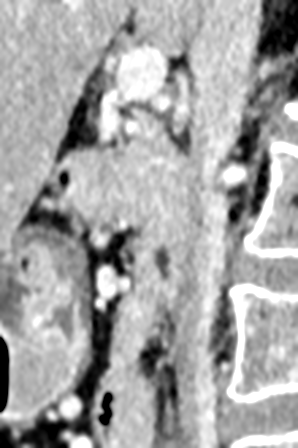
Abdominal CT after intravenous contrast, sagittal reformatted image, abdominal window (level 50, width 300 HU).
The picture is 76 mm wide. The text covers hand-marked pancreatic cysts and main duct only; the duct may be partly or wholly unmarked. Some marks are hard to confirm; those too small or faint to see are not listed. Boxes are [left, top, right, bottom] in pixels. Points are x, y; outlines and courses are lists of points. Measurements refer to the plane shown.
- Cysts: No pancreatic cyst is seen on this plane.
- Main duct: The main duct crosses this plane, about 3 mm wide.
- Position: Main duct: (162, 256).
- Impression: Main pancreatic duct up to about 3 mm in this view.